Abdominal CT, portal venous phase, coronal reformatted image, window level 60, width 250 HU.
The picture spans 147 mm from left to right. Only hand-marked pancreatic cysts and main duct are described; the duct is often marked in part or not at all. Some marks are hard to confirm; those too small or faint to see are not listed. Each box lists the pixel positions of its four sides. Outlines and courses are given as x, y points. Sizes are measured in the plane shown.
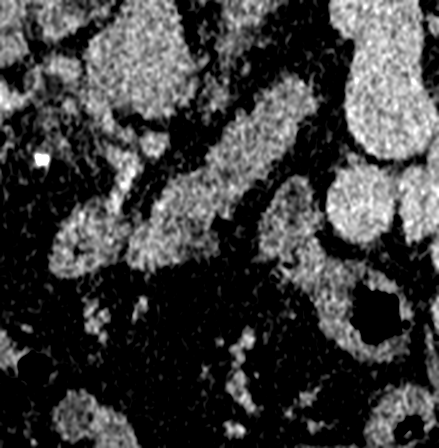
There are two pancreatic cysts in view. From left to right on the picture: The first is about 10 mm. The second is about 5 mm. The first measures about 10 HU. Outline of the first cyst: (198, 226) (201, 226) (203, 229) (211, 233) (216, 239) (211, 249) (204, 255) (193, 255) (188, 251) (189, 247) (193, 243) (188, 234) (191, 230). Second cyst: (227, 173).